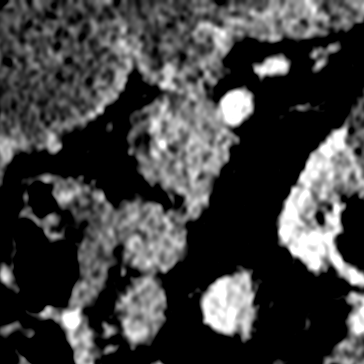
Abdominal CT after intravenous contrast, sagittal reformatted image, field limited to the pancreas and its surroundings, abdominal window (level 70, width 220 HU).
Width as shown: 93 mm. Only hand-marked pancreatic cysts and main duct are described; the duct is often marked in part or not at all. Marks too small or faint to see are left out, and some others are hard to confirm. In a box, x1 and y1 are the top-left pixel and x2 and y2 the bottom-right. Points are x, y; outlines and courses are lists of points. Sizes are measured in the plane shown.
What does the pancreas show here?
Pancreatic cyst, about 9 by 4 mm in this plane. The main pancreatic duct is cut across, about 2 mm wide. The edge of the cyst runs through 138,114 144,115 148,126 149,143 145,149 141,149 135,144 137,134 133,127 133,119. Position of the main duct: (183, 135).